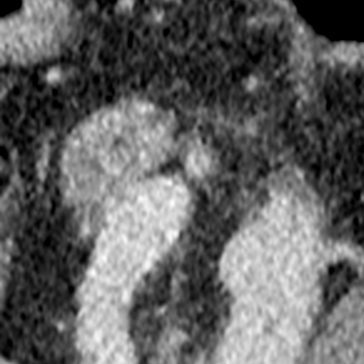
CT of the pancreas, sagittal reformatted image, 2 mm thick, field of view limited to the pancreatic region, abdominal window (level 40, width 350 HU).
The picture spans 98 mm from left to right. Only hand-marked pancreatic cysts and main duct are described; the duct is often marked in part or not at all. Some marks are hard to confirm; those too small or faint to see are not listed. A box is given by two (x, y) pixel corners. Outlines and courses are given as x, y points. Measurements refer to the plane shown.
Findings: A cyst is seen in the pancreas; it measures about 6 x 4 mm here. Cyst: (81, 153)-(98, 170).
Impression: Cyst in the pancreas.